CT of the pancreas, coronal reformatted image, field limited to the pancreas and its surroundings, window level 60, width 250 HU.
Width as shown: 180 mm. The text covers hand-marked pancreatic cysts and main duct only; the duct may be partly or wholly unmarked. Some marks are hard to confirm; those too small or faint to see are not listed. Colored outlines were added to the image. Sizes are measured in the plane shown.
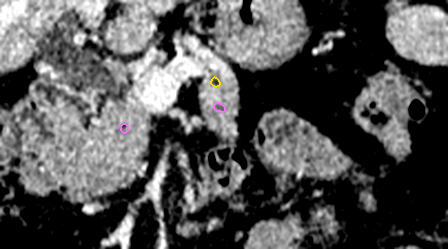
FINDINGS: The yellow outline marks a pancreatic cyst. The structure outlined in pink is the main pancreatic duct. There is a pancreatic cystic lesion, measuring about 3 mm on this plane. The main pancreatic duct meets this plane in two places, about 3 mm in diameter.
Summary: Cystic lesion in the pancreas. Main duct up to about 3 mm wide where seen.